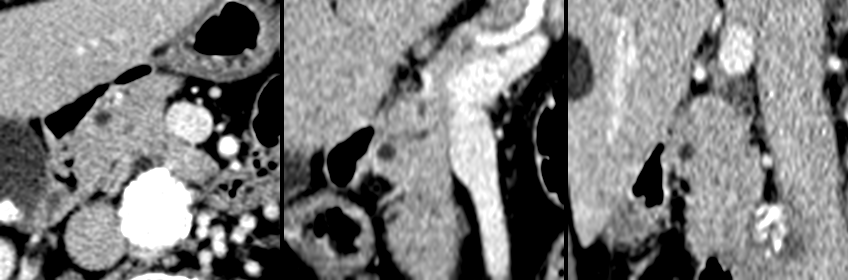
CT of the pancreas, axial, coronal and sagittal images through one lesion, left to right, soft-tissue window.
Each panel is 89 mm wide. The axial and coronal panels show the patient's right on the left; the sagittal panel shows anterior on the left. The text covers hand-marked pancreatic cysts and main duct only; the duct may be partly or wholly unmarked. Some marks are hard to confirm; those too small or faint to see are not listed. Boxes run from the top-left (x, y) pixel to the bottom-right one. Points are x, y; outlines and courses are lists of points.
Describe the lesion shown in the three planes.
All three panels show a cystic lesion in the pancreas. Here it spans about 6 mm from side to side, 6 mm from front to back and 9 mm from top to bottom. The panels also cut one other cystic lesion. Position of the cyst on the axial panel: (93, 109) to (110, 125). Cyst on the coronal panel: (376, 135) to (395, 161). Position of the cyst on the sagittal panel: (676, 136) to (694, 160).